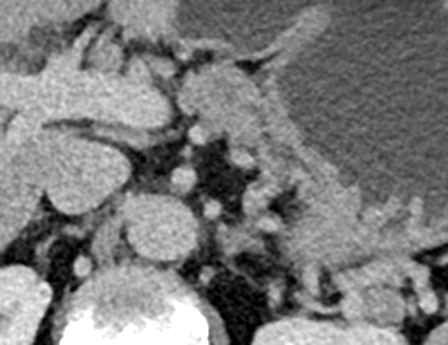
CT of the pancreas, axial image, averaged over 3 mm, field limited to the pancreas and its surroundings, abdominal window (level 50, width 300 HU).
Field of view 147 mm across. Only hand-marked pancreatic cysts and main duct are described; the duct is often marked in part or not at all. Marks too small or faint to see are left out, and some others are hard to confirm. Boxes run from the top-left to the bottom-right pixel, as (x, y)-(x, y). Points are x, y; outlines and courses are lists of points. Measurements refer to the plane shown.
On this image: This slice does not pass through a cyst. The main pancreatic duct meets this plane in five places, 2 to 4 mm in caliber. First duct segment: (230, 95). Position of the second duct segment: (254, 109). Third duct segment: (262, 120). Fourth duct segment: (266, 136). Fifth duct segment: (271, 151).
Conclusion: Main pancreatic duct up to about 4 mm in this view.